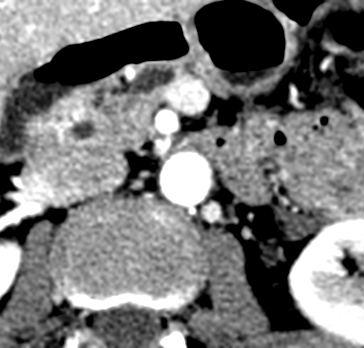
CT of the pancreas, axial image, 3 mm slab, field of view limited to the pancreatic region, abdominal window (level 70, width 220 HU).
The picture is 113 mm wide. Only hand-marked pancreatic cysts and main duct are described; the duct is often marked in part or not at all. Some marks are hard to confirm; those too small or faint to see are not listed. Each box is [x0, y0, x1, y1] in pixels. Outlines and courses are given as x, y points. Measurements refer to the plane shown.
- Cysts: Pancreatic cyst, about 14 by 6 mm in this plane.
- Position: Cyst at [131, 69, 172, 92].
- Impression: Cyst in the pancreas.